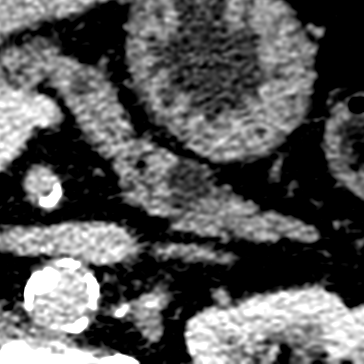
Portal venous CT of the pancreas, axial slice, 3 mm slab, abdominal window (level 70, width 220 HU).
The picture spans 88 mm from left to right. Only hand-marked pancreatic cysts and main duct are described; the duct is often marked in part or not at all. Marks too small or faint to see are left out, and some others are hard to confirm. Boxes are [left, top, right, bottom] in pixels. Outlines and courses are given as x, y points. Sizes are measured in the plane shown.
{"cysts": "There are two pancreatic cysts in view. From left to right on the picture: The first measures about 6 mm. The second measures about 13 by 12 mm.", "measurements": "The attenuation of the second is about 10 HU.", "position": "Position of the first cyst: [70, 74, 92, 98]. Second cyst at [162, 160, 211, 211].", "impression": "Two cystic lesions of the pancreas on this image."}